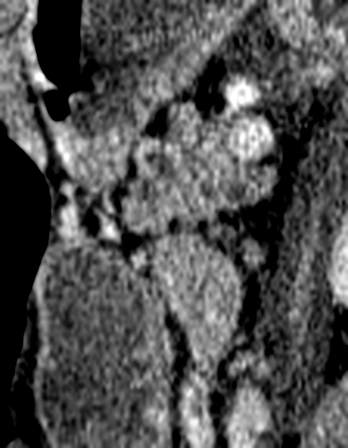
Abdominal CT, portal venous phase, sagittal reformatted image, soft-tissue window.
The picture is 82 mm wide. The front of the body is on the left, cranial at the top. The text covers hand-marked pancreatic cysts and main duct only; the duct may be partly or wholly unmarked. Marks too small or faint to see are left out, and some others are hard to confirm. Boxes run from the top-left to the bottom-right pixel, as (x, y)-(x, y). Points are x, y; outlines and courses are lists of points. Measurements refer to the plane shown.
Description: Three cystic areas are seen in the pancreas on this plane. From left to right on the picture: The first is about 6 by 4 mm. The second is about 4 mm. The third is about 8 by 4 mm. The second and third are parts of one lesion that join on other planes. Position of the first area: (148, 149)-(170, 172). Position of the second area: (207, 192). Outline of the third area: (247, 175) (256, 178) (256, 185) (250, 186) (246, 193) (238, 199) (229, 198) (226, 193) (230, 186).
IMPRESSION: Two cystic lesions of the pancreas on this image.